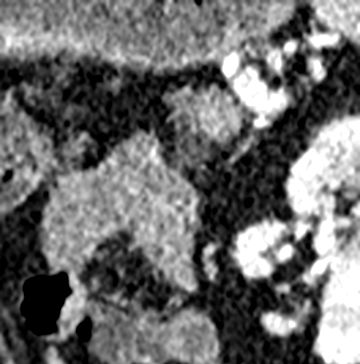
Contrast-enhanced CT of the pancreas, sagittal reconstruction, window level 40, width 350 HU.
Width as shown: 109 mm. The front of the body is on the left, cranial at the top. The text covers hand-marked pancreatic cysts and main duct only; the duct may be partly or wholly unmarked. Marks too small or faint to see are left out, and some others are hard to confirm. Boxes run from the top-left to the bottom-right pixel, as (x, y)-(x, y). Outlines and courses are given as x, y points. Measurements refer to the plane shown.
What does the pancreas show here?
A cystic lesion is seen in the pancreas; it measures about 15 by 12 mm here. Its attenuation is about -10 HU. Cyst at (172, 131)-(211, 177).